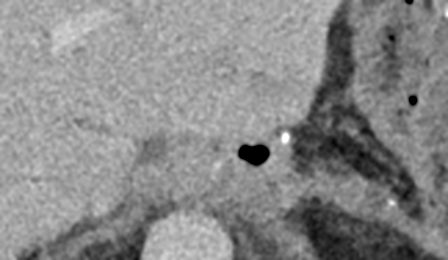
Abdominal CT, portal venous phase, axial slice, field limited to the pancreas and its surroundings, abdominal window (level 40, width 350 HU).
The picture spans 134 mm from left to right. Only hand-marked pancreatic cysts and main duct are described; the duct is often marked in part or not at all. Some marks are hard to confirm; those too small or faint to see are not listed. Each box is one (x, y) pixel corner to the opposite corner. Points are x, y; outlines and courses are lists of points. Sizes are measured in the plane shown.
FINDINGS: This slice shows a cyst in the pancreas, about 6 x 3 mm. Cyst at (370, 191) to (385, 206).
Impression: Cyst in the pancreas.